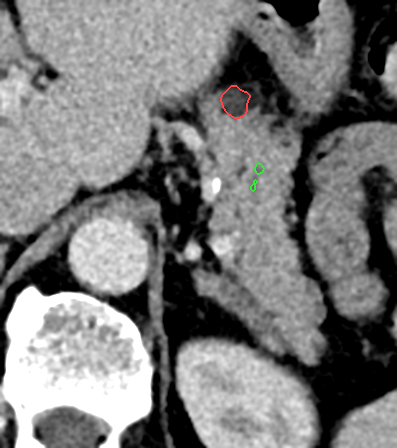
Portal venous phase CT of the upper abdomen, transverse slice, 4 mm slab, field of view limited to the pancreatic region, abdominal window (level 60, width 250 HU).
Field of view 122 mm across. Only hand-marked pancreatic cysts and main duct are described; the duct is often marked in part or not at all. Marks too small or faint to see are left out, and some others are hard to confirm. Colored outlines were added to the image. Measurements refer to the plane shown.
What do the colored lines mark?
The red outline marks a pancreatic cyst. The structure outlined in green is the main pancreatic duct. A cystic lesion is seen in the pancreas; it measures about 10 x 8 mm here. Its attenuation is about 10 HU. The main pancreatic duct is cut across, about 2 mm in diameter.